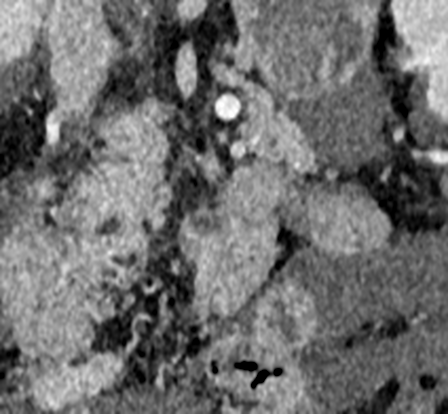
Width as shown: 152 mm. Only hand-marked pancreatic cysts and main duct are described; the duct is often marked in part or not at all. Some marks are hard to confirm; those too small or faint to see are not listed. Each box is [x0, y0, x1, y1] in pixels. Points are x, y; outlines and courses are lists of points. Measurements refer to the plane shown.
Abdominal CT, portal venous phase, coronal reformatted image, abdominal window (level 50, width 300 HU).
No pancreatic cyst is seen on this plane. The main duct crosses this plane, about 3 mm in diameter. Position of the main duct: (273, 141).